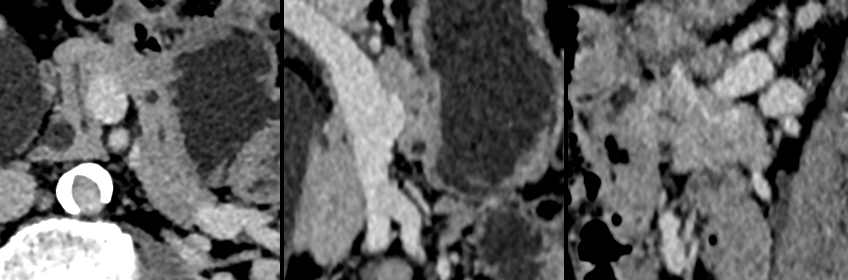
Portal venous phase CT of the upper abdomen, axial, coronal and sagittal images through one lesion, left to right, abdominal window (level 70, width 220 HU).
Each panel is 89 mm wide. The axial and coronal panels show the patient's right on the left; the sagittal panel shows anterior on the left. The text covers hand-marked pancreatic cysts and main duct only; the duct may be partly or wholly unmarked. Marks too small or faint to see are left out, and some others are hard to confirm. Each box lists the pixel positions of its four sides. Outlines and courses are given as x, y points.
{"lesion": "The three planes cross in a pancreatic cyst. On these planes it measures about 5 mm transverse, 5 mm anteroposterior and 8 mm craniocaudal.", "main duct": "The main pancreatic duct is visible on the axial, coronal and sagittal panels, 2 to 4 mm in caliber. The lesion lies about 4 mm from the main pancreatic duct.", "position": "Cyst on the axial panel: left=144, top=89, right=158, bottom=104. Cyst on the coronal panel: left=411, top=133, right=425, bottom=156. Position of the cyst on the sagittal panel: left=657, top=135, right=672, bottom=157.", "impression": "8 mm cyst in the pancreas."}